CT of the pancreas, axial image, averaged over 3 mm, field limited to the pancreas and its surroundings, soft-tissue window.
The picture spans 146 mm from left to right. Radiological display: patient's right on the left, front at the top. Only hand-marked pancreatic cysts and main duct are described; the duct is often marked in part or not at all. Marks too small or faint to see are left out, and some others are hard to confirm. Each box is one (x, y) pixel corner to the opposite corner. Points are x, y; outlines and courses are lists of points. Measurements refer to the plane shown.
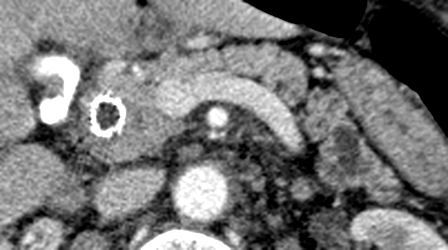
There is a pancreatic cystic lesion, measuring about 25 x 13 mm on this slice. Its attenuation is about 10 HU. The main duct is cut in two separate segments on this slice, about 3 mm in caliber. Outline of the cyst: 339,125 351,127 357,131 361,155 365,160 371,162 372,167 370,174 377,179 382,188 376,187 371,181 369,175 359,175 339,180 335,172 328,172 328,166 337,161 337,157 333,154 331,149 334,141 332,132. First duct segment: (148, 81). Second duct segment: (139, 118).